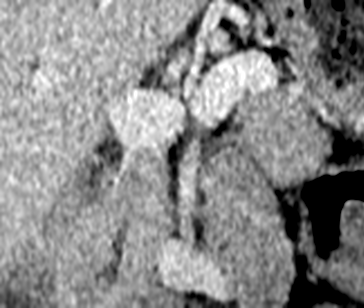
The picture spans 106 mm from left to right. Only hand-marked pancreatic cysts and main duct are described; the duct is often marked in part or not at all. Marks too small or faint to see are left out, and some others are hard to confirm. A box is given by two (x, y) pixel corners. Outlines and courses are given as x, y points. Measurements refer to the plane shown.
CT of the pancreas, coronal reformatted image, field limited to the pancreas and its surroundings, abdominal window (level 70, width 220 HU).
On this image: Pancreatic cystic lesion, about 6 x 3 mm in this plane. Cyst at (105, 264)-(116, 283).
Impression: Cystic lesion in the pancreas.